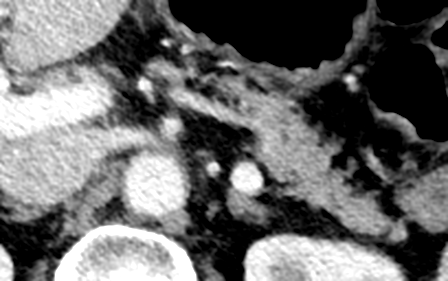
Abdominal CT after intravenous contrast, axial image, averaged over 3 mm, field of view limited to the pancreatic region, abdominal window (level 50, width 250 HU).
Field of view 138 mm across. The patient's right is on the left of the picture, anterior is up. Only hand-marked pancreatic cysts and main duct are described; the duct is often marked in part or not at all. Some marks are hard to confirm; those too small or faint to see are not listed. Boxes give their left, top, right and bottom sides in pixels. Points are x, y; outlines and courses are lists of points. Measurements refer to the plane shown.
The main pancreatic duct is cut across, about 2 mm in caliber. Main duct at (286, 138).